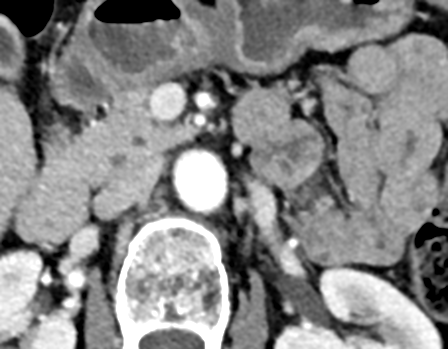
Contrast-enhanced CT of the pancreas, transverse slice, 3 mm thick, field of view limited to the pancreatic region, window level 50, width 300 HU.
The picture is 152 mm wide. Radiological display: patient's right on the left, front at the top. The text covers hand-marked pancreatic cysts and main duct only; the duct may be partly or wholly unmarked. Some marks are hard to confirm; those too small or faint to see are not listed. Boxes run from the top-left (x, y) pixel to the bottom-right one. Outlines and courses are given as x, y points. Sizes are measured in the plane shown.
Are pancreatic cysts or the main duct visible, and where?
No pancreatic cyst is seen on this slice. The main duct crosses this plane, about 3 mm in caliber. Main duct at (137, 140).